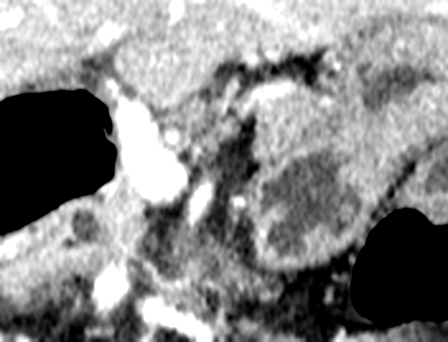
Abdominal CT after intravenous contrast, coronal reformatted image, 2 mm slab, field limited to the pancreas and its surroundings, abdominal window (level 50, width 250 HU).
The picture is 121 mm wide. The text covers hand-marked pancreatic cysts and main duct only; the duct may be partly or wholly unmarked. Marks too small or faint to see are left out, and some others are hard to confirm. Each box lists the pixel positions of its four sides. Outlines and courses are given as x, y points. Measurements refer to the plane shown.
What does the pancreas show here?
This plane shows a cystic lesion in the pancreas, about 12 x 10 mm. Its attenuation is about 25 HU. Position of the cyst: left=64, top=209, right=101, bottom=248.